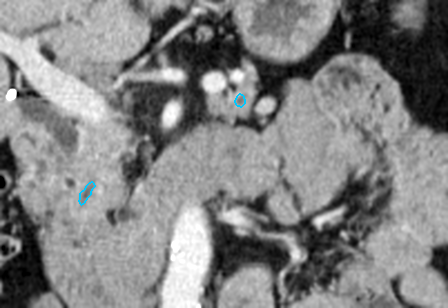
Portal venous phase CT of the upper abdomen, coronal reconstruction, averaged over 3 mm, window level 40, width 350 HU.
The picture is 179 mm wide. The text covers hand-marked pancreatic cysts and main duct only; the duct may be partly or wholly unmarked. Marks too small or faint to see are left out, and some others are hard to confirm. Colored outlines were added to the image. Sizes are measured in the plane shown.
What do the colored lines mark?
The structure outlined in blue is the main pancreatic duct. This plane does not pass through a cyst. The main duct is cut in two separate segments on this plane, about 3 mm in diameter.